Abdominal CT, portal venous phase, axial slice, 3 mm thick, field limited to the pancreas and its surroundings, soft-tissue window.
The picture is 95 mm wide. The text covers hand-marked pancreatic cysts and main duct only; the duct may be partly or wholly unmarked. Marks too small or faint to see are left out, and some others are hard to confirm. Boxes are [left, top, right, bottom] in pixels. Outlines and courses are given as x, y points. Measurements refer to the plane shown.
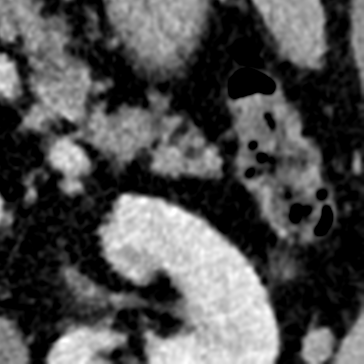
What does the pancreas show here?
This slice shows a cystic lesion in the pancreas, about 8 by 7 mm. Outline of the cyst: 276,251 284,252 294,260 295,273 292,277 280,280 271,273 270,256.